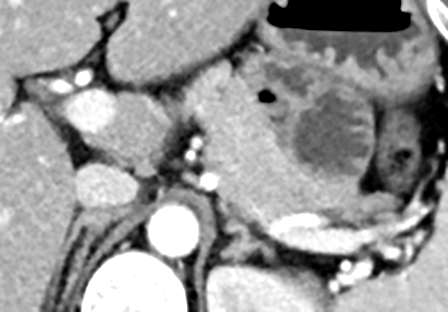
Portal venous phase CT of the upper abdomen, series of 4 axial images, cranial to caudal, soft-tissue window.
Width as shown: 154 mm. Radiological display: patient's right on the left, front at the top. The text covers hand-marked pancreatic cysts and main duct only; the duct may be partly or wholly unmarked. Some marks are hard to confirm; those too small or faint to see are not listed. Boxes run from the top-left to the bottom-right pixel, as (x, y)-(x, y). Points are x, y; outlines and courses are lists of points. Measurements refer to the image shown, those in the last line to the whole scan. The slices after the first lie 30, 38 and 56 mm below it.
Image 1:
No pancreatic cyst is seen on this slice. The main duct crosses this plane, about 2 mm wide. Position of the main duct: (220, 90).
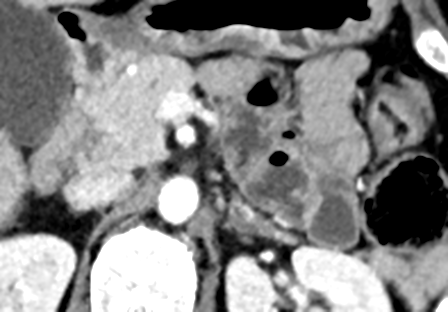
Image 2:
No pancreatic cyst is seen on this slice. The main pancreatic duct is cut across, about 3 mm in diameter. Main duct at (154, 82).
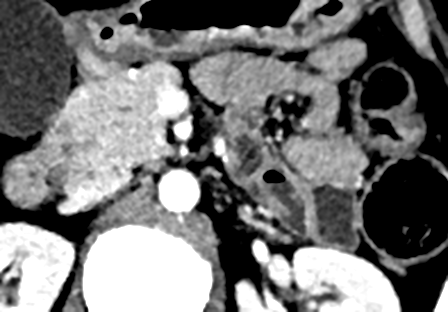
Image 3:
No pancreatic cyst is seen on this slice. The main duct crosses this plane, about 2 mm in caliber. Position of the main duct: (126, 108).
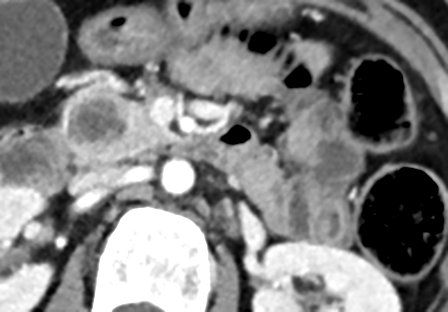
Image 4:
A cystic lesion is seen in the pancreas; it measures about 20 x 15 mm here. It measures about 30 HU, against about 125 HU in the tissue around it. The edge of the cyst runs through (97, 100) (110, 101) (114, 105) (117, 116) (124, 123) (124, 130) (118, 137) (107, 142) (89, 142) (85, 140) (78, 142) (70, 134) (69, 130) (71, 124) (80, 111) (91, 102).
Summary: Largest pancreatic cystic lesion up to 28 mm. Main pancreatic duct up to about 3 mm.